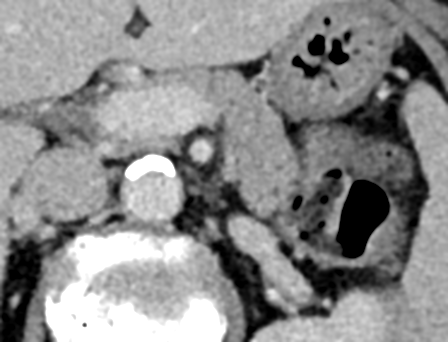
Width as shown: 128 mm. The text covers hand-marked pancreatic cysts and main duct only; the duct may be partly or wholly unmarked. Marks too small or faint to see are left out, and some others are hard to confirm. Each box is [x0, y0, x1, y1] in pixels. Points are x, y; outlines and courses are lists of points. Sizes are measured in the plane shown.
Portal venous CT of the pancreas, axial image, averaged over 3 mm, field limited to the pancreas and its surroundings, abdominal window (level 50, width 300 HU).
This slice does not pass through a cyst. The main pancreatic duct is cut across, about 2 mm wide. Position of the main duct: (211, 85).